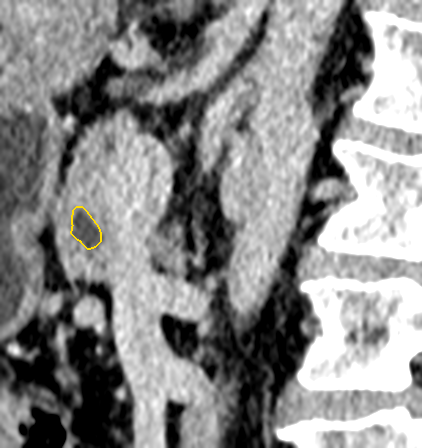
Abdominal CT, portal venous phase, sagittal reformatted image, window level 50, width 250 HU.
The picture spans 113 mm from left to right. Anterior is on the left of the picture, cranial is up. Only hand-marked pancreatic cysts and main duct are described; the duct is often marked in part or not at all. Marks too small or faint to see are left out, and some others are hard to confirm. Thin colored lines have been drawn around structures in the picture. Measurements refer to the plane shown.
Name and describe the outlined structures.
The structure outlined in yellow is the main pancreatic duct. No pancreatic cyst is seen on this plane. The main duct crosses this plane, about 5 mm in caliber.